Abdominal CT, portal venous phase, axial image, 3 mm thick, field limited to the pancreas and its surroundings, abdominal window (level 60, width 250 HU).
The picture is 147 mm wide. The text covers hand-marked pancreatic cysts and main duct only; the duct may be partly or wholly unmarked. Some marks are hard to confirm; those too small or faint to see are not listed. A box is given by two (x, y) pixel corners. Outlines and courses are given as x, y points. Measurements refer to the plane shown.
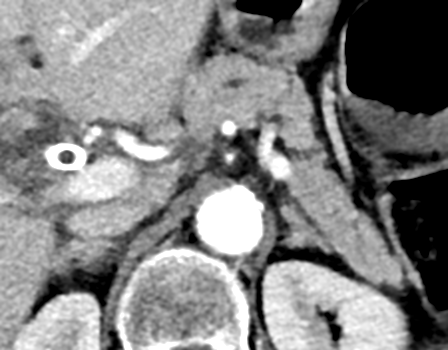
FINDINGS: The main duct is cut in two separate segments on this slice, about 3 mm wide. First duct segment: (232, 83). Second duct segment at (354, 226).
Conclusion: Main pancreatic duct up to about 3 mm in this view.